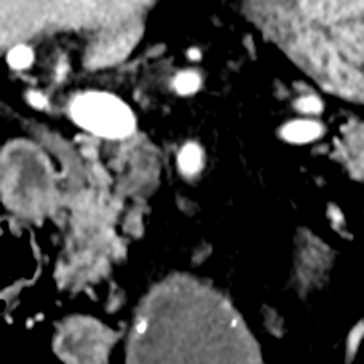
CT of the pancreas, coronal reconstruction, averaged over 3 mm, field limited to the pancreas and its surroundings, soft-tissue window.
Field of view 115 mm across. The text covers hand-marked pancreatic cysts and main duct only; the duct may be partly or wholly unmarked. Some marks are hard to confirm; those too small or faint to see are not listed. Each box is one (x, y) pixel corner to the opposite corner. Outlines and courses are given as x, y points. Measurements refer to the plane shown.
A cyst is seen in the pancreas; it measures about 12 x 6 mm here. Cyst at (122, 176) to (157, 196).